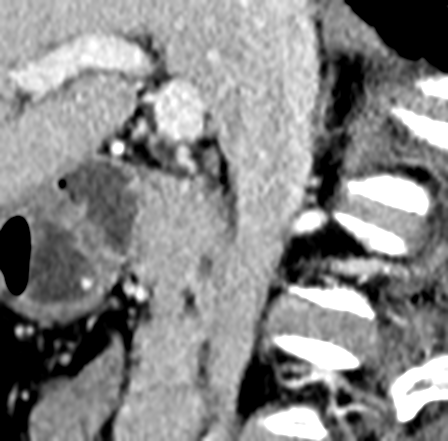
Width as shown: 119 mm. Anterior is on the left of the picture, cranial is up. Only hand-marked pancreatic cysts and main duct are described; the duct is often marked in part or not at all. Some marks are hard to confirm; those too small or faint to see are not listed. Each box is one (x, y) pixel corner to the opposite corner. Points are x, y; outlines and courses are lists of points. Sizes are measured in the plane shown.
Portal venous CT of the pancreas, sagittal reformat, 2 mm thick, abdominal window (level 60, width 250 HU).
On this image: No pancreatic cyst is seen on this plane. The main pancreatic duct is cut across, about 4 mm in caliber. Main duct at (188, 297).
Conclusion: Main pancreatic duct up to about 4 mm in this view.